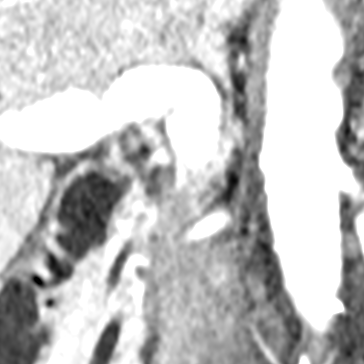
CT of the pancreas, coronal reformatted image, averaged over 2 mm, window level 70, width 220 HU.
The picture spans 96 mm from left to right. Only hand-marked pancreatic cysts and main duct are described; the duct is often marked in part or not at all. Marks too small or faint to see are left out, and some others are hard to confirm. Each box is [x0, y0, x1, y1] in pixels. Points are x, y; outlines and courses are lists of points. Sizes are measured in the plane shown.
A cyst is seen in the pancreas; it measures about 7 by 5 mm here. The main duct crosses this plane, about 5 mm wide. Cyst at [124, 145, 148, 168]. Position of the main duct: (103, 353).